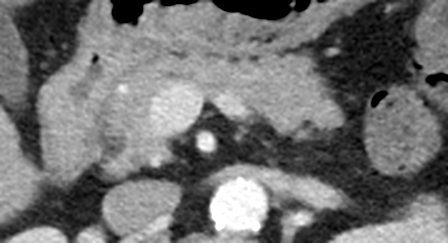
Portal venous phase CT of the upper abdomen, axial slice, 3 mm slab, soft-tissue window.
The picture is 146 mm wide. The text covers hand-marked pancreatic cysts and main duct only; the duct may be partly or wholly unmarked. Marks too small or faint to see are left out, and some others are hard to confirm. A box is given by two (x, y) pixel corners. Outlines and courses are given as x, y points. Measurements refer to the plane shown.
- Cysts: No pancreatic cyst is seen on this slice.
- Main duct: The main duct crosses this plane, about 3 mm in diameter.
- Position: Main duct: (171, 75).
- Impression: Main pancreatic duct up to about 3 mm in this view.